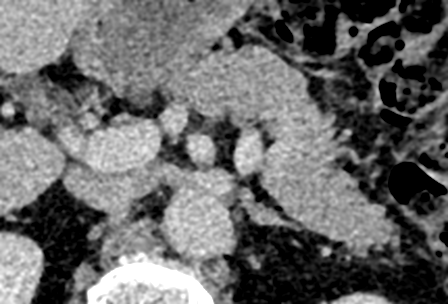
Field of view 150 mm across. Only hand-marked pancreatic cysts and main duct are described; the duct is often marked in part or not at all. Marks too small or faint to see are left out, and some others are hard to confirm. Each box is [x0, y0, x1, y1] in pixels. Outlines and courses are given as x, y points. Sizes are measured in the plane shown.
Abdominal CT, portal venous phase, axial image, field limited to the pancreas and its surroundings, window level 50, width 250 HU.
Description: This slice shows a cystic lesion in the pancreas, about 5 mm. Cyst: [131, 93, 145, 101].
IMPRESSION: Pancreatic cystic lesion.